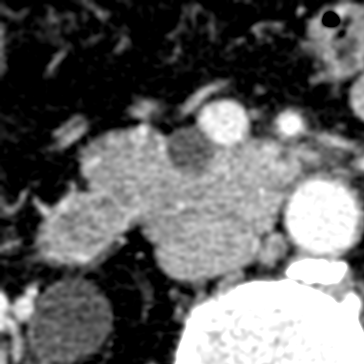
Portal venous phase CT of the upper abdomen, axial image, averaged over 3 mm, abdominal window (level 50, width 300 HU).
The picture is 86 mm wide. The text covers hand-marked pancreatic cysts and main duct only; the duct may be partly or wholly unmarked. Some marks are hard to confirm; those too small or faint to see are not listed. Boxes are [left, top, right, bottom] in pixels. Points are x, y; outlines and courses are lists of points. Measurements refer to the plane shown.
On this image: Pancreatic cystic lesion, about 12 by 11 mm in this plane. It measures about 10 HU. Cyst at [167, 128, 213, 175].
Summary: Pancreatic cystic lesion.